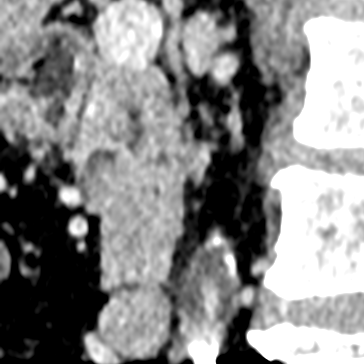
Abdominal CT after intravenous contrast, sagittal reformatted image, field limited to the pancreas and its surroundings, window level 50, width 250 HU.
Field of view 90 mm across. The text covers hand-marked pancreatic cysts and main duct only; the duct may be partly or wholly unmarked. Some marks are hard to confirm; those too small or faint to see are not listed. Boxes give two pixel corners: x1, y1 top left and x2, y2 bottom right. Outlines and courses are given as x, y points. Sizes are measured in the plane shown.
The main duct crosses this plane, about 2 mm in diameter. Position of the main duct: (103, 154).